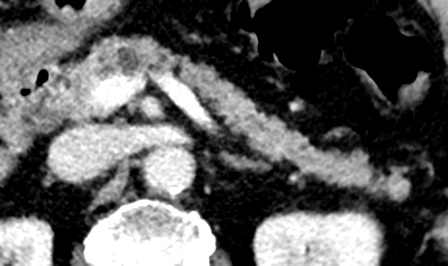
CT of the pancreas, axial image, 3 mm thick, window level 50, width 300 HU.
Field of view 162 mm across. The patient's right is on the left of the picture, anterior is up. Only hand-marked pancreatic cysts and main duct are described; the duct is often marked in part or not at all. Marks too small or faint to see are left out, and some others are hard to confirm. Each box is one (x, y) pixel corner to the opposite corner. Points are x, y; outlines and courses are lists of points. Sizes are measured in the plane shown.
FINDINGS: This slice shows a cystic lesion in the pancreas, about 11 x 7 mm. It measures about 15 HU. The main duct is cut in two separate segments on this slice, about 3 mm in caliber. Cyst: (117, 47) to (139, 75). First duct segment: (107, 68). Second duct segment at (259, 124).
Summary: Cystic lesion in the pancreas. Main pancreatic duct up to about 3 mm in this view.